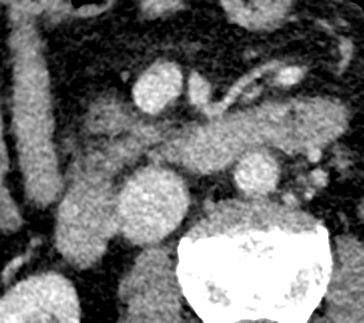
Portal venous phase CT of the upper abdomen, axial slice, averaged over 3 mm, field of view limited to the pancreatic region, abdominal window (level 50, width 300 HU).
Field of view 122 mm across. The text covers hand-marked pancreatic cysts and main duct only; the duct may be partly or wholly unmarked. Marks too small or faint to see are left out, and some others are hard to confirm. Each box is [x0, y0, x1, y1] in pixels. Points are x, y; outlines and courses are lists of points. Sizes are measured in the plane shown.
On this image: One pancreatic cystic lesion appears as two separate parts on this slice. They are listed from left to right, the upper first where one lies above another. The first is about 4 mm. The second measures about 4 mm. First part at (101, 114). Position of the second part: (99, 165).
Summary: Cystic lesion in the pancreas.